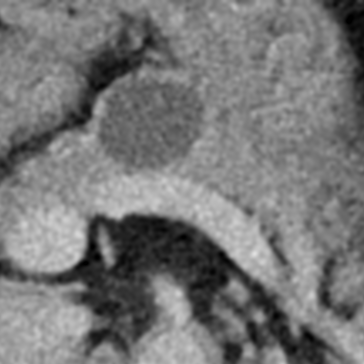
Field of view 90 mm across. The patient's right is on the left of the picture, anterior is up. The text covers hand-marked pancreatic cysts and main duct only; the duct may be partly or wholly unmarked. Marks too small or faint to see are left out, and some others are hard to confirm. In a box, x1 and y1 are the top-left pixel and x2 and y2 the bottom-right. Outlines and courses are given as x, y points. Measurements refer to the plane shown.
CT of the pancreas, transverse slice, 3 mm slab, field of view limited to the pancreatic region, window level 40, width 350 HU.
Pancreatic cyst, about 2.8 x 2.4 cm in this plane. Its attenuation is about 5 HU. Cyst at x1=97 y1=78 x2=205 y2=171.